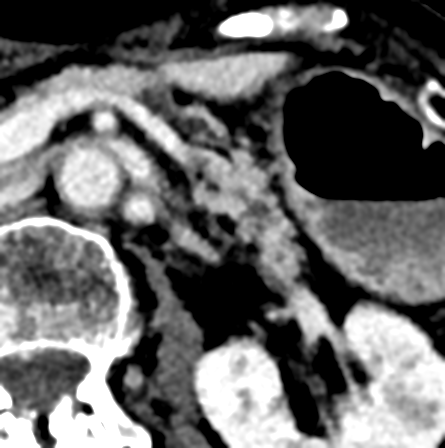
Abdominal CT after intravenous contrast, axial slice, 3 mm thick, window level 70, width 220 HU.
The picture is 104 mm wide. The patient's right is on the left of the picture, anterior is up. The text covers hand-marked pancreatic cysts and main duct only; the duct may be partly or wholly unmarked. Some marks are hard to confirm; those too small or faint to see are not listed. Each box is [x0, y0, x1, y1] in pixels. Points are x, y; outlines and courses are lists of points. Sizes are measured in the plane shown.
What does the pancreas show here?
There is a pancreatic cyst, measuring about 8 by 4 mm on this slice. Outline of the cyst: 146,89 162,97 167,106 165,113 156,113 141,102 139,93.